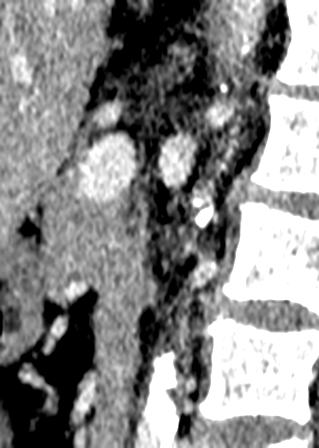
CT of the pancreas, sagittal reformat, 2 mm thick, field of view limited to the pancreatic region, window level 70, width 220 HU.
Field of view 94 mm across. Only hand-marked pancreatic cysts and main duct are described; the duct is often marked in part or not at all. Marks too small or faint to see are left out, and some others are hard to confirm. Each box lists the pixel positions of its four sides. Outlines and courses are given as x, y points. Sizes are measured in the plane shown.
A cystic lesion is seen in the pancreas; it measures about 5 mm here. The main pancreatic duct is cut across, about 2 mm in diameter. Cyst at left=122, top=208, right=138, bottom=217. Main duct at (77, 218).